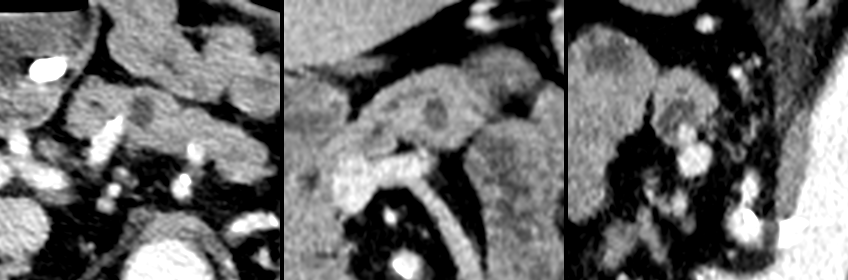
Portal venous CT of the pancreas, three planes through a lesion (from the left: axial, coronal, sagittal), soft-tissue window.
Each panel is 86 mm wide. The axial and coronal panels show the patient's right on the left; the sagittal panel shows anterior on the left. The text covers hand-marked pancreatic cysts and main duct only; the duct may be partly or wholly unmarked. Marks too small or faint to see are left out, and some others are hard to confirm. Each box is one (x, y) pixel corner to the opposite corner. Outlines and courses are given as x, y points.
- Lesion: The three planes cross in a pancreatic cyst. On these planes it measures about 8 mm transverse, 12 mm anteroposterior and 12 mm craniocaudal. Its longest diameter on these planes runs obliquely and is about 14 mm. The panels also cut one other cyst.
- Measurements: The attenuation of the central lesion is about 15 HU.
- Main duct: The main duct can be seen on the axial and coronal panels, 3 to 5 mm in diameter.
- Position: Cyst on the axial panel at (128, 96) to (153, 129). Cyst on the coronal panel: (422, 97) to (447, 129). Position of the cyst on the sagittal panel: (657, 97) to (696, 134).
- Impression: 14 mm cyst in the pancreas.